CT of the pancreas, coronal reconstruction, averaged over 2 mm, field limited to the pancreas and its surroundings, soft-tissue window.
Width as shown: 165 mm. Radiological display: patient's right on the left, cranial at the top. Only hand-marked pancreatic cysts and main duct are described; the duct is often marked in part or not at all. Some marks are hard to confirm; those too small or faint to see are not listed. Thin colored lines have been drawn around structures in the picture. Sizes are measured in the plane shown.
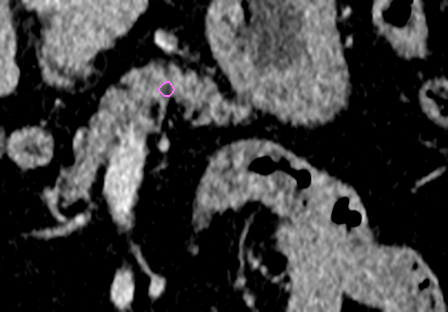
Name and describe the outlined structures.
The pink outline marks a pancreatic cyst. This plane shows a cyst in the pancreas, about 5 mm.